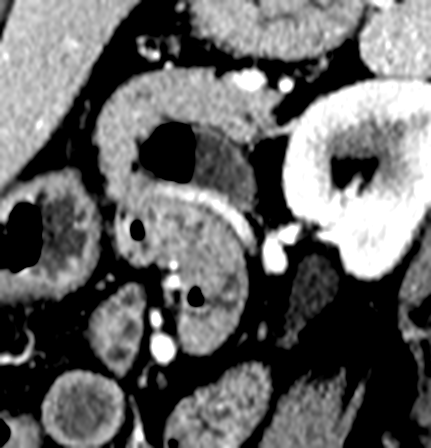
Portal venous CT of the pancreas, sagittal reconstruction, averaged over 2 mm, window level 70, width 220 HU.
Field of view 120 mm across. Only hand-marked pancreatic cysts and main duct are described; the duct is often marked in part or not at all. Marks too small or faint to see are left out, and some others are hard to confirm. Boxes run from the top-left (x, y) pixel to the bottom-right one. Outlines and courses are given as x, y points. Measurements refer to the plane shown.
This plane does not pass through a cyst. A 6 mm stretch of the main pancreatic duct lies in the plane, about 2 mm in caliber. The main duct runs through 136,98 144,95.